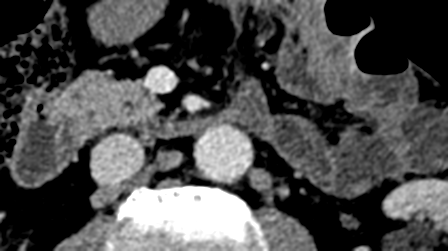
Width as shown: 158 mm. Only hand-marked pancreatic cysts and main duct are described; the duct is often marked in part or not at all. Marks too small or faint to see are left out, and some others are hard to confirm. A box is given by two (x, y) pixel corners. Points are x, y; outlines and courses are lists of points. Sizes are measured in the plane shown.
Abdominal CT after intravenous contrast, axial slice, soft-tissue window.
This slice does not pass through a cyst. The main pancreatic duct is cut across, about 3 mm in diameter. Main duct at (90, 114).